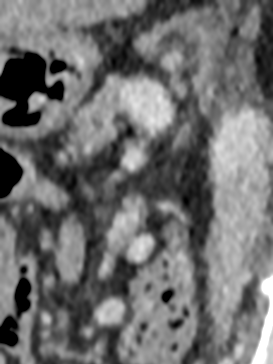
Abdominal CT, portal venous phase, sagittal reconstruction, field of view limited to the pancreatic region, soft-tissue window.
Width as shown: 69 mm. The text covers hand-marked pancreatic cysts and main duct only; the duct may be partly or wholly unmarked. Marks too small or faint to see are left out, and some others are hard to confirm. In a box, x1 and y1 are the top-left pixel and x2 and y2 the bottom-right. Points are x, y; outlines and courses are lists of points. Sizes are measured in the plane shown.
On this image: A cyst is seen in the pancreas; it measures about 4 mm here. Cyst at (96, 121).
Conclusion: 4 mm cyst in the pancreas.